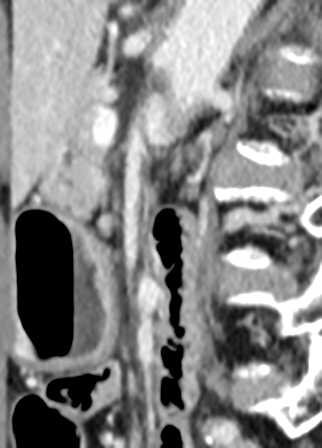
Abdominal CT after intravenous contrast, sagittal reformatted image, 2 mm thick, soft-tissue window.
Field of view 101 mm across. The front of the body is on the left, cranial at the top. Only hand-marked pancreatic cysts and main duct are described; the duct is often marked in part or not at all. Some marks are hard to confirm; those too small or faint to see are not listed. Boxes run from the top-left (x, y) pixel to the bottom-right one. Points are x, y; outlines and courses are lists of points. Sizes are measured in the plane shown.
Description: No pancreatic cyst is seen on this plane. The main pancreatic duct is cut across, about 4 mm in diameter. Main duct: (67, 157).
IMPRESSION: Main duct up to about 4 mm wide where seen.